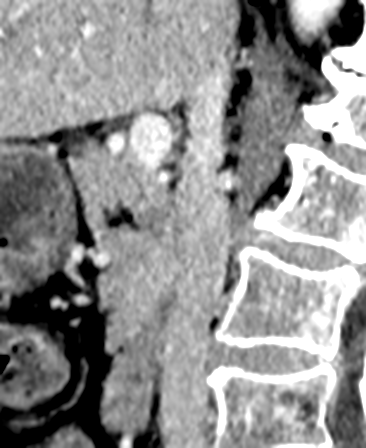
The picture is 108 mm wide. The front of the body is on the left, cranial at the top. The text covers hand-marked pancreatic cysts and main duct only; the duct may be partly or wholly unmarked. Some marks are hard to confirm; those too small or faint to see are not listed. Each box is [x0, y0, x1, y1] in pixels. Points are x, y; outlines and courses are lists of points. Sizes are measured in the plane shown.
CT of the pancreas, sagittal reformatted image, 2 mm slab, field of view limited to the pancreatic region, window level 70, width 220 HU.
A cyst is seen in the pancreas; it measures about 10 by 7 mm here. It lies about 4 mm from the main duct. The main pancreatic duct is cut across, about 2 mm wide. The edge of the cyst runs through 120,205 124,206 133,216 136,225 134,228 124,223 116,227 109,227 107,225 106,215 117,214. Position of the main duct: (151, 225).